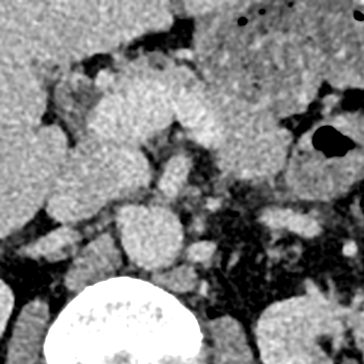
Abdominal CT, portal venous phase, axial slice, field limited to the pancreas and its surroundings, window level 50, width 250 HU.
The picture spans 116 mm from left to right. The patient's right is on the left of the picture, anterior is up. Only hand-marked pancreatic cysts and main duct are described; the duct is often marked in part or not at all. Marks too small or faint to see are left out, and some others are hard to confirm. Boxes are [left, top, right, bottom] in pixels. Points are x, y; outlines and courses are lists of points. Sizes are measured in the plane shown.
- Main duct: The main pancreatic duct is cut across, about 3 mm wide.
- Position: Main duct: (189, 84).
- Impression: Main pancreatic duct up to about 3 mm in this view.